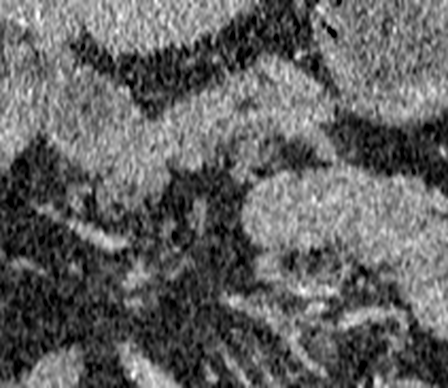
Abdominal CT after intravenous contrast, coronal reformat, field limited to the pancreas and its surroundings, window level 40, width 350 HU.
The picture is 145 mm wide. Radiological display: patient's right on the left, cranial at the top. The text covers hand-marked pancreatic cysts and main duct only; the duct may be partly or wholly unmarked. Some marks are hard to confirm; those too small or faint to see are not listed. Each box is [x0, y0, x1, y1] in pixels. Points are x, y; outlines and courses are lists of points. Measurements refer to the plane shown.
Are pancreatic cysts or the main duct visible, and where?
This plane shows a cystic lesion in the pancreas, about 7 x 5 mm. Cyst at [236, 97, 257, 113].